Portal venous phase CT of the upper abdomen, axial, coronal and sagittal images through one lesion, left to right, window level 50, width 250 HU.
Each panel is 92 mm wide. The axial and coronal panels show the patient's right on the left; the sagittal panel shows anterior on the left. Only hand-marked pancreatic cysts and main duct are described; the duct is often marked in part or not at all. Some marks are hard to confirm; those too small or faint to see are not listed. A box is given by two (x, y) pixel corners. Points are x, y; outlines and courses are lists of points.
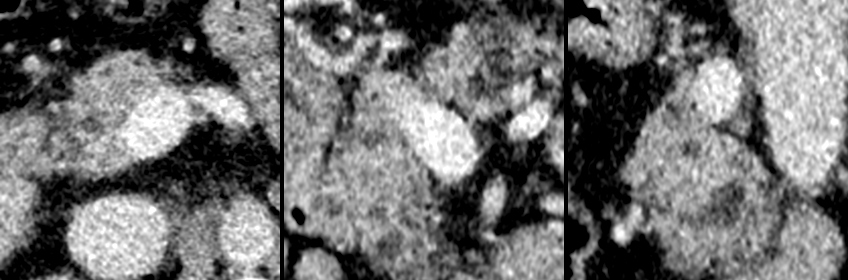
- Lesion: Pancreatic cystic lesion, seen in three planes. Here it spans about 7 mm from side to side, 5 mm from front to back and 7 mm from top to bottom. The panels also cut three other cystic lesions.
- Position: Cyst on the axial panel: (81, 116)-(98, 131). Cyst on the coronal panel: (363, 129)-(382, 148). Cyst on the sagittal panel at (684, 138)-(699, 156).
- Impression: Pancreatic cystic lesion, up to 7 mm.